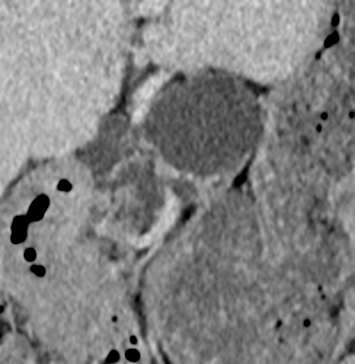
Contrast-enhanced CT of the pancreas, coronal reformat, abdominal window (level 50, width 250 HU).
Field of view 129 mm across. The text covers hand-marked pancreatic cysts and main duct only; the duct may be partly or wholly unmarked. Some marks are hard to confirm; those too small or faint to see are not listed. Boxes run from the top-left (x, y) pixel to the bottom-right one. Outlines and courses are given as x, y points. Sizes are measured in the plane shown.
FINDINGS: There is a pancreatic cyst, measuring about 68 x 40 mm on this plane. Its attenuation is about 10 HU; the surrounding tissue measures about 65 HU. Outline of the cyst: 218,71 246,81 263,117 258,141 241,161 206,177 186,173 196,194 183,197 171,189 181,172 157,152 153,172 164,191 150,211 134,199 129,184 113,191 95,185 83,152 97,139 106,114 122,113 141,129 163,91.
IMPRESSION: 68 mm cyst in the pancreas.